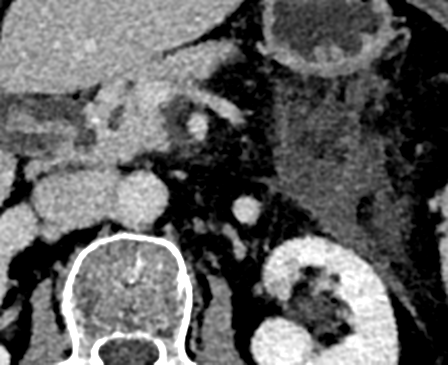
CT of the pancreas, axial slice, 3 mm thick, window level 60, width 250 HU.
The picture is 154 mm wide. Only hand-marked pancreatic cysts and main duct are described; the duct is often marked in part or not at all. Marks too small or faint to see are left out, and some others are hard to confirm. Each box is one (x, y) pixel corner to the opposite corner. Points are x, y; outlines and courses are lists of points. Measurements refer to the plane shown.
This slice does not pass through a cyst. The main duct is cut in two separate segments on this slice, about 4 mm in diameter. Position of the first duct segment: (118, 111). Second duct segment: (130, 84).